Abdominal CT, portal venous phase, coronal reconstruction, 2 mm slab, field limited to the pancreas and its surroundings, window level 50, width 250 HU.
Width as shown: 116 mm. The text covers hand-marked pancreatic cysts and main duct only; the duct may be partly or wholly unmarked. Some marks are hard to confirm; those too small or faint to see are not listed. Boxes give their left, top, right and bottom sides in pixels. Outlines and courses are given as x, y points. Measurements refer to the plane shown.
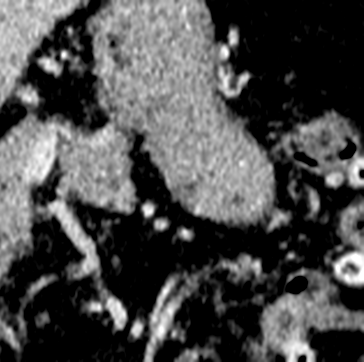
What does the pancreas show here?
There is a pancreatic cystic lesion, measuring about 3 mm on this plane. The main pancreatic duct meets this plane in two places, about 3 mm wide. Cyst: (114, 183). Position of the first duct segment: (3, 186). Position of the second duct segment: (110, 168).